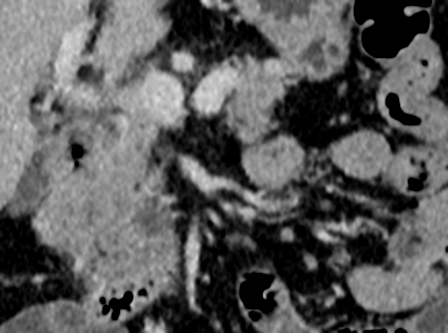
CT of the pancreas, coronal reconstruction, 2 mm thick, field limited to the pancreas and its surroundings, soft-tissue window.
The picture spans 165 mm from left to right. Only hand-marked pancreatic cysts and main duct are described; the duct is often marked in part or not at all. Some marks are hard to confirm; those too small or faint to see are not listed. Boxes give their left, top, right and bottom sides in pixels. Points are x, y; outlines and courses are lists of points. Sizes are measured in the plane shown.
{"cysts": "A cystic lesion is seen in the pancreas; it measures about 16 x 13 mm here.", "main duct": "The main pancreatic duct is cut across, about 2 mm in diameter.", "position": "The edge of the cyst runs through (154, 195) (158, 196) (159, 198) (159, 207) (168, 209) (171, 213) (168, 219) (168, 223) (159, 234) (150, 237) (144, 237) (142, 235) (142, 229) (140, 226) (131, 223) (131, 220) (135, 213) (143, 206) (145, 200). Main duct: (138, 146).", "impression": "Pancreatic cystic lesion. Main duct up to about 2 mm wide where seen."}